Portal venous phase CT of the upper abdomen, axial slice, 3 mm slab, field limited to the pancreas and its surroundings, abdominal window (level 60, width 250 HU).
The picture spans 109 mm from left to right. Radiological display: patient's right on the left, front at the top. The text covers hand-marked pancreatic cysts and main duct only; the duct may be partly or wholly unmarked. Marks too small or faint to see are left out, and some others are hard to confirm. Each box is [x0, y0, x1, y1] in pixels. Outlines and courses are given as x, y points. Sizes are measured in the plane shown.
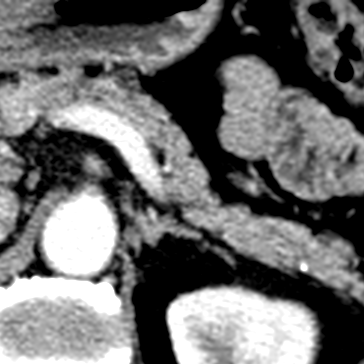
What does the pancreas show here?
Three pancreatic cysts are seen on this slice. From left to right on the picture: The first is about 3 mm. The second is about 6 by 5 mm. The third measures about 5 mm. The main duct crosses this plane, about 2 mm in diameter. First cyst: (81, 81). Second cyst at [115, 69, 131, 88]. Third cyst: [319, 232, 333, 244]. Main duct at (135, 106).